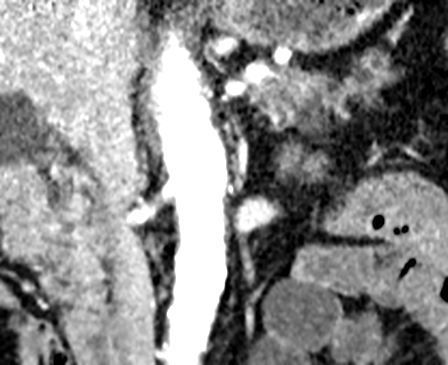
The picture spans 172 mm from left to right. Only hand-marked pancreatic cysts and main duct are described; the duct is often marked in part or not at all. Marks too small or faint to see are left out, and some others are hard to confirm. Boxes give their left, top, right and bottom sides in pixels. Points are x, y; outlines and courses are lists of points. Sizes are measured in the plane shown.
Abdominal CT, portal venous phase, coronal reformat, 2 mm thick, field limited to the pancreas and its surroundings, window level 40, width 350 HU.
There are two pancreatic cystic lesions in view. They are listed from left to right on the picture. The first measures about 4 mm. The second measures about 1.9 x 1.3 cm. The second measures about 5 HU. First cyst at (59, 202). Outline of the second cyst: (317, 95) (320, 97) (321, 104) (327, 109) (329, 113) (328, 119) (330, 122) (330, 128) (329, 131) (319, 141) (310, 142) (305, 138) (301, 137) (299, 134) (298, 119) (296, 113) (307, 102) (313, 101).